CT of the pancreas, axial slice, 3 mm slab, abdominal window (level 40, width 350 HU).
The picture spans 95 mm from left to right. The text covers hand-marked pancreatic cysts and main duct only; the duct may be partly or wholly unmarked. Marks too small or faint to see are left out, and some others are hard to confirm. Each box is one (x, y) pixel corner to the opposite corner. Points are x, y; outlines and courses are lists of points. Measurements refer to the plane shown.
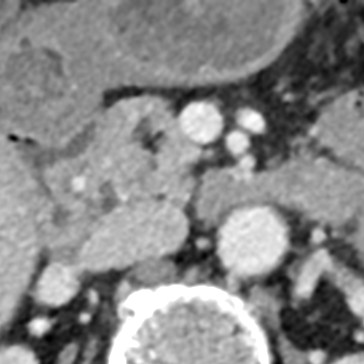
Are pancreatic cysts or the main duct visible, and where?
This slice shows a cystic lesion in the pancreas, about 9 x 7 mm. The main duct crosses this plane, about 2 mm wide. Outline of the cyst: 142,119 145,119 146,128 151,133 161,133 162,135 153,151 143,148 134,138 134,129. Main duct at (152, 164).